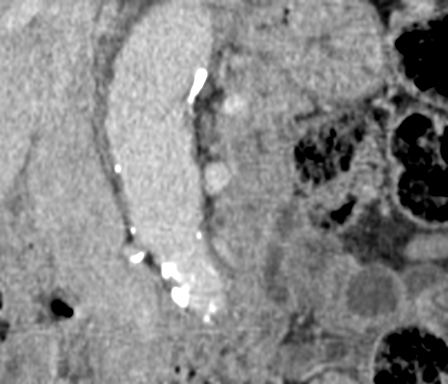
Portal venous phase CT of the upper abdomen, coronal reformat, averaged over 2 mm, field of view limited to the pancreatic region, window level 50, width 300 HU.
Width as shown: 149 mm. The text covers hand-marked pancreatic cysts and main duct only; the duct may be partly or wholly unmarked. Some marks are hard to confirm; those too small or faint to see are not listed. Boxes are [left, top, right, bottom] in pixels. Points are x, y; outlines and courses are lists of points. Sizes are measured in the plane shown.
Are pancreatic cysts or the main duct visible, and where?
No pancreatic cyst is seen on this plane. The main pancreatic duct is cut across, about 3 mm in diameter. Main duct: (263, 94).